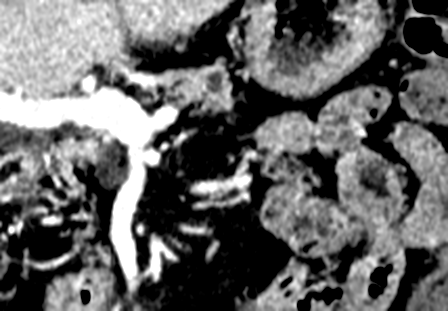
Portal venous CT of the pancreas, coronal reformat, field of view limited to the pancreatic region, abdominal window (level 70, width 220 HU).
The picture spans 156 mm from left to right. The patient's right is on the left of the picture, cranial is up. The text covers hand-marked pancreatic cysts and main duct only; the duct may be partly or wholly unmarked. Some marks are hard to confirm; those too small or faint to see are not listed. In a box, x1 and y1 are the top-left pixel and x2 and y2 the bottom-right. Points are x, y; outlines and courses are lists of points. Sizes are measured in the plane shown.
{"cysts": "A cyst is seen in the pancreas; it measures about 7 by 5 mm here.", "position": "Cyst at x1=209 y1=73 x2=221 y2=91.", "impression": "Pancreatic cyst."}